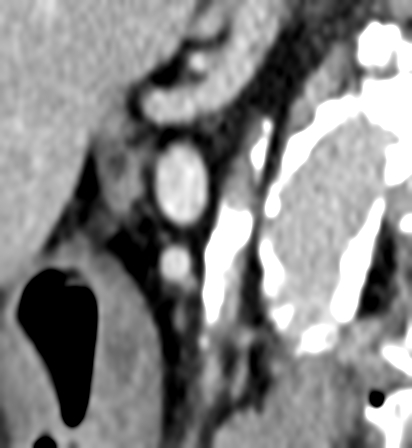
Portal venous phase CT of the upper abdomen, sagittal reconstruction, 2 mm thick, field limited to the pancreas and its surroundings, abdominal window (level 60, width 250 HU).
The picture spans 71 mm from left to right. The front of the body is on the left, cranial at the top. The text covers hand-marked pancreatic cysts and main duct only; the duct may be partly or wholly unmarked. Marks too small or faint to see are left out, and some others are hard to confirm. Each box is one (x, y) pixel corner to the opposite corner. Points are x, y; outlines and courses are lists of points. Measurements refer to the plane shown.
FINDINGS: There is a pancreatic cystic lesion, measuring about 4 mm on this plane. Cyst: (117, 163).
IMPRESSION: Pancreatic cystic lesion.